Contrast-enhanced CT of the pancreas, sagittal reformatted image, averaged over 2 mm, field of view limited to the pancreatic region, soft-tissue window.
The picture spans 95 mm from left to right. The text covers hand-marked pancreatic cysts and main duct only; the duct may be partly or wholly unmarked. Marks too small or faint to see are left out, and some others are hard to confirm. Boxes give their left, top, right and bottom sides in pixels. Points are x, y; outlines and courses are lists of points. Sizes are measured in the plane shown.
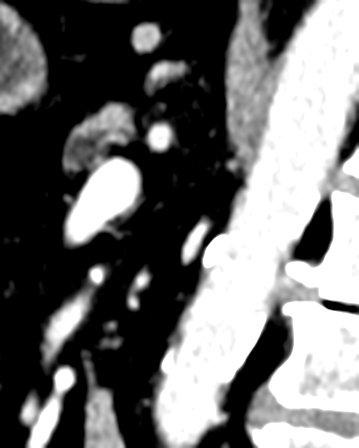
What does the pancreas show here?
This plane shows a cyst in the pancreas, about 12 x 8 mm. It measures about 10 HU. Cyst at left=65, top=131, right=103, bottom=164.